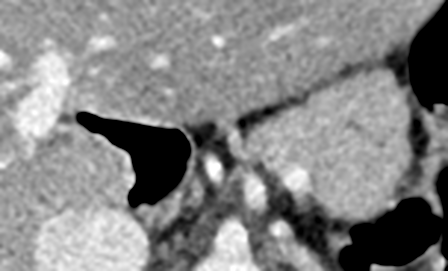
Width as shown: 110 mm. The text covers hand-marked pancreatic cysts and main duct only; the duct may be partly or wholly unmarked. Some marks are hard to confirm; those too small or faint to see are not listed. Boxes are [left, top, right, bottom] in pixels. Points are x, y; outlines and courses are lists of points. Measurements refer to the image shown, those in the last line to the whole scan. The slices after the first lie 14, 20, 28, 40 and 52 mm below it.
Portal venous CT of the pancreas, 6 axial slices from top to bottom, soft-tissue window.
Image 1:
This slice does not pass through a cyst. The main pancreatic duct is cut across, about 3 mm wide. Main duct at (351, 124).
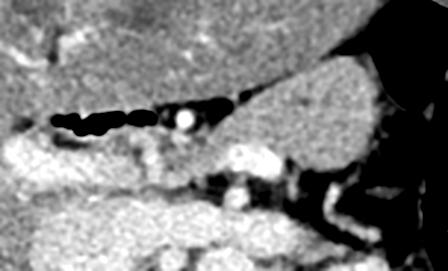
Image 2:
This slice does not pass through a cyst. The main duct is cut in two separate segments on this slice, about 2 mm in caliber. First duct segment: (302, 101). Position of the second duct segment: (326, 100).
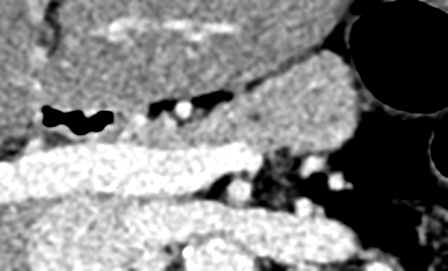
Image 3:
This slice does not pass through a cyst. The main pancreatic duct is cut across, about 2 mm in diameter. Position of the main duct: (255, 116).
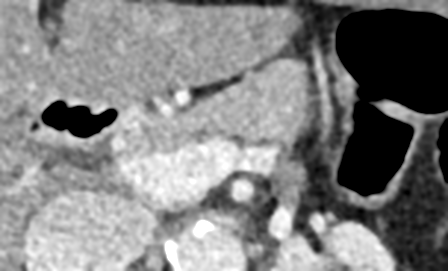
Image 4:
No pancreatic cyst is seen on this slice. The main duct crosses this plane, about 2 mm in diameter. Main duct at (201, 133).
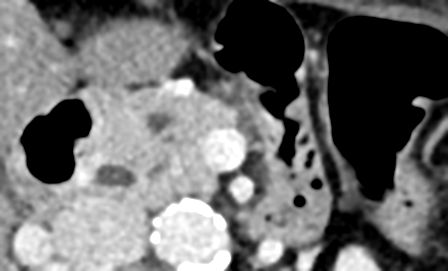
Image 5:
Pancreatic cyst, about 6 x 5 mm in this plane. The main pancreatic duct is cut across, about 3 mm in caliber. Position of the cyst: [147, 113, 170, 131]. Main duct at (159, 167).
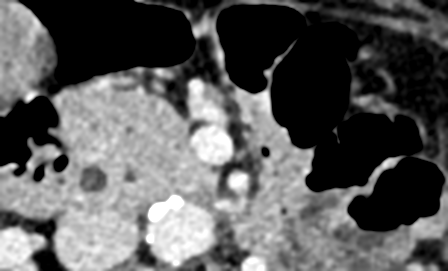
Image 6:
No pancreatic cyst is seen on this slice. The main duct crosses this plane, about 3 mm in caliber. Main duct: (129, 176).
Summary: One cyst in the pancreas, 9 mm. Main pancreatic duct up to about 3 mm.